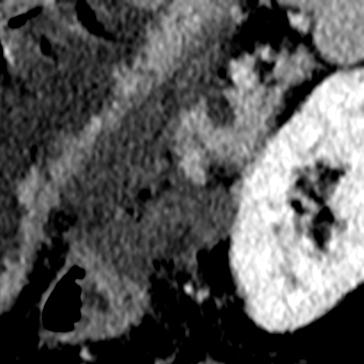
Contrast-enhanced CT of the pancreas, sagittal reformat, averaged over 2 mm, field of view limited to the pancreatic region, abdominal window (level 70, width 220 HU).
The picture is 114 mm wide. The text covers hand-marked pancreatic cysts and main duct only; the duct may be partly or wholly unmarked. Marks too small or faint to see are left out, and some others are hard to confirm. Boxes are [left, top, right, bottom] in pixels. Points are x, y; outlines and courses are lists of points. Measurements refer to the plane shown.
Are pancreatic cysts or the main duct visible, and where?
There is a pancreatic cystic lesion, measuring about 11 x 8 mm on this plane. Its attenuation is about 5 HU. Cyst: [206, 95, 234, 125].